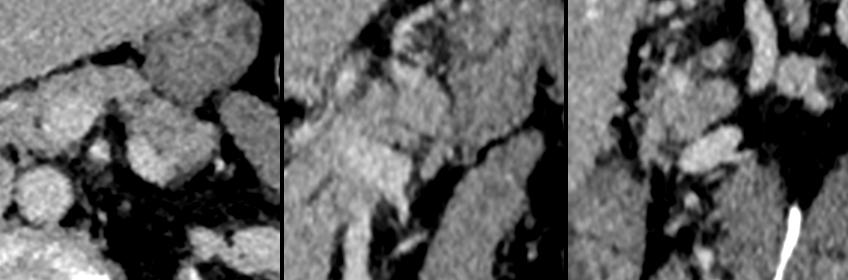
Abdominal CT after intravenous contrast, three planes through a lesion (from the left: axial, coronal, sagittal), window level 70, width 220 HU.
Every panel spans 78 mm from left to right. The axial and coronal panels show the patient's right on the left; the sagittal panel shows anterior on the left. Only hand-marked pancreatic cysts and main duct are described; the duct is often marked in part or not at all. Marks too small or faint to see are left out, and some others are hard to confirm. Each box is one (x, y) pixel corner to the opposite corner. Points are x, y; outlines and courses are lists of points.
FINDINGS: All three panels show a cystic lesion in the pancreas. On these planes it measures about 5 mm transverse, 4 mm anteroposterior and 4 mm craniocaudal. The main pancreatic duct is visible on the coronal panel, about 2 mm wide. At its closest the lesion is about 3 mm from the main duct. Cyst on the axial panel: (139, 100). Cyst on the coronal panel: (424, 144). Cyst on the sagittal panel at (668, 137).
Summary: Pancreatic cystic lesion, up to 5 mm.